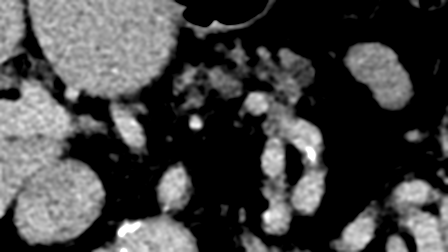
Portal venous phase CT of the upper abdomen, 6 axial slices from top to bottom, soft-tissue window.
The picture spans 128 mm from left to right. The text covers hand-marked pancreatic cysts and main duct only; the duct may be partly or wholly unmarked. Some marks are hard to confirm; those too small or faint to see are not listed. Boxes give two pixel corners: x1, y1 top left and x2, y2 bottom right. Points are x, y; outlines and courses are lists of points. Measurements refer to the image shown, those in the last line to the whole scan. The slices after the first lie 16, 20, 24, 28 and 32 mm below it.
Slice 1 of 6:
Pancreatic cystic lesion, about 7 x 6 mm in this plane. Cyst at x1=288 y1=61 x2=312 y2=82.
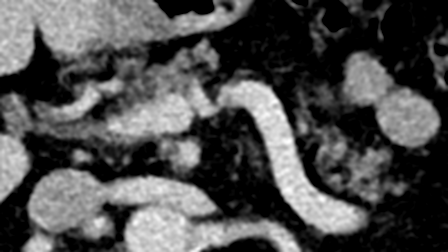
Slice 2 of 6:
Pancreatic cystic lesion, about 10 x 8 mm in this plane. Cyst: x1=126 y1=74 x2=156 y2=103.
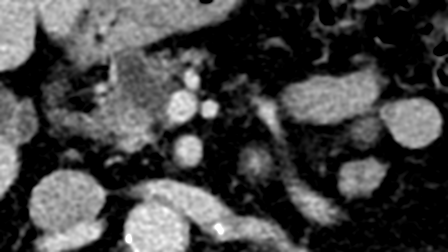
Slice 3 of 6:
A cystic lesion is seen in the pancreas; it measures about 20 x 12 mm here. Its attenuation is about 10 HU. Cyst: x1=117 y1=55 x2=172 y2=114.
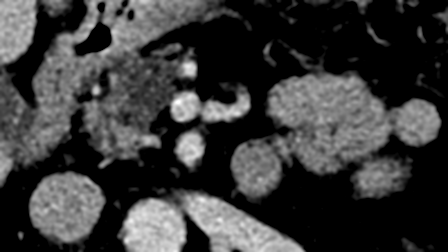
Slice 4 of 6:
There is a pancreatic cystic lesion, measuring about 22 x 16 mm on this slice. Position of the cyst: x1=117 y1=59 x2=175 y2=132.
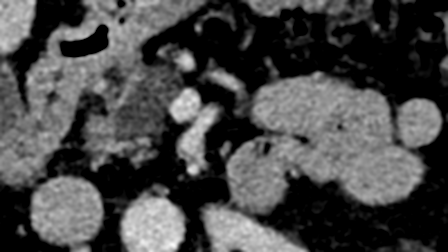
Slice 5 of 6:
A cystic lesion is seen in the pancreas; it measures about 25 x 14 mm here. Its attenuation is about 5 HU. Cyst: x1=113 y1=65 x2=180 y2=139.
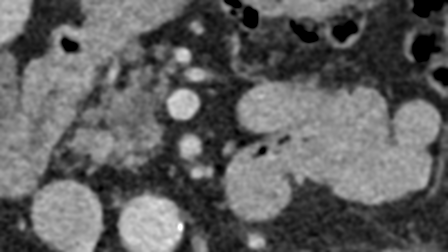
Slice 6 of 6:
Pancreatic cystic lesion, about 16 by 10 mm in this plane. Cyst at x1=111 y1=93 x2=159 y2=138.
IMPRESSION: Two cystic lesions of the pancreas, the largest 28 mm.